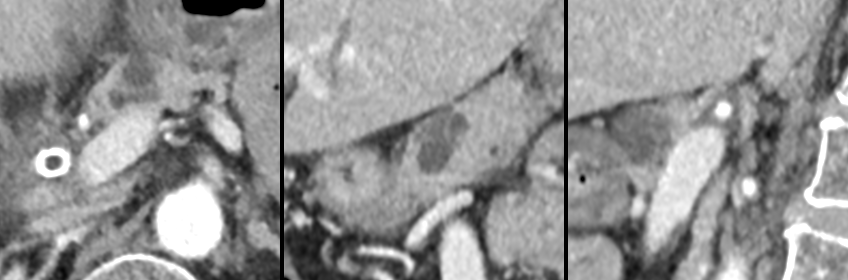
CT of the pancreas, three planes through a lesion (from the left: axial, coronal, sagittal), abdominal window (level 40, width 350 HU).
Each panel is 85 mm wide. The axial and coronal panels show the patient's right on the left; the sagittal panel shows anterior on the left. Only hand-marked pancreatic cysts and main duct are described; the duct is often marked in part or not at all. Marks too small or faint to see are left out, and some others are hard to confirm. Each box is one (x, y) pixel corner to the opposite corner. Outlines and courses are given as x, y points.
{"lesion": "Pancreatic cystic lesion, seen in three planes. Here it spans about 16 mm from side to side, 17 mm from front to back and 21 mm from top to bottom.", "measurements": "Its attenuation is about 20 HU; the surrounding tissue measures about 95 HU.", "main duct": "The main duct can be seen on the axial panel, about 3 mm in caliber.", "position": "The edge of the cyst on the axial panel runs through 132,51 137,51 150,57 157,65 152,82 141,88 131,87 122,81 121,70 128,61 129,54. The edge of the cyst on the coronal panel runs through 447,106 450,106 454,112 462,114 466,118 467,128 457,136 456,144 444,166 439,170 425,173 420,169 417,162 420,146 415,141 414,136 422,127 422,124 431,122 436,115. Outline of the cyst on the sagittal panel: 630,104 637,105 644,111 650,110 664,121 667,128 667,134 659,135 656,138 655,149 651,157 640,163 633,163 628,158 619,146 621,135 613,130 612,127 613,120.", "impression": "Pancreatic cystic lesion, up to 21 mm."}